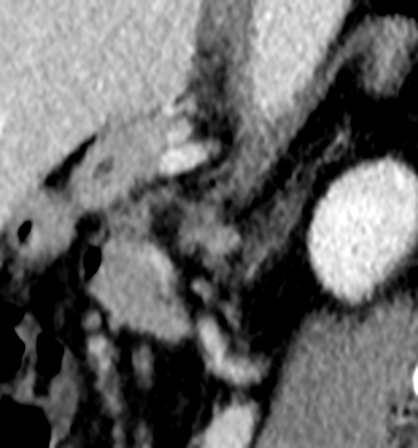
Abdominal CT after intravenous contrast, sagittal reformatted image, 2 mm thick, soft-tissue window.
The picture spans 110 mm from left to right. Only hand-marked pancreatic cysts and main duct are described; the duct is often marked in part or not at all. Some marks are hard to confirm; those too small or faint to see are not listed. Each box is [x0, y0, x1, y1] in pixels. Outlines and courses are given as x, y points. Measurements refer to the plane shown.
On this image: No pancreatic cyst is seen on this plane. The main duct crosses this plane, about 3 mm in caliber. Main duct at (105, 166).
Conclusion: Main pancreatic duct up to about 3 mm in this view.